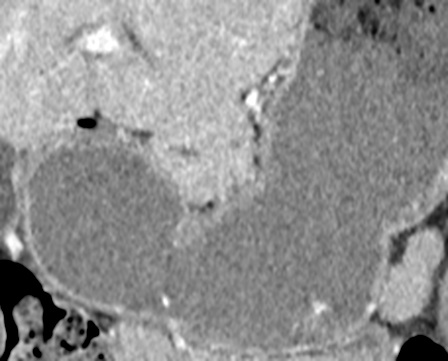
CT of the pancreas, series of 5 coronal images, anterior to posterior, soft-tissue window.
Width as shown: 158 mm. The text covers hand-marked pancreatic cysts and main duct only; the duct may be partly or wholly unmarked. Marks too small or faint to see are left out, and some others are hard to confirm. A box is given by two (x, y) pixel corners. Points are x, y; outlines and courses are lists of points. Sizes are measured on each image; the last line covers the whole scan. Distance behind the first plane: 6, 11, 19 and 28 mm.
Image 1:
This plane does not pass through a cyst. The main pancreatic duct meets this plane in two places, about 3 mm wide. The first duct segment runs through (173, 148) (194, 153). Position of the second duct segment: (236, 144).
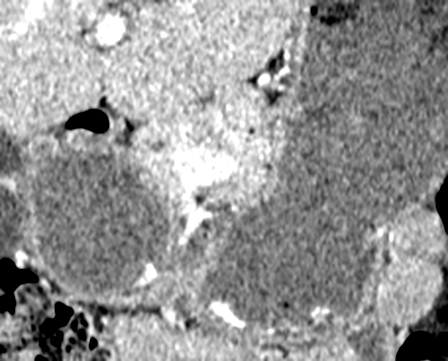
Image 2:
No pancreatic cyst is seen on this plane. The main duct is cut in two separate segments on this plane, about 3 mm wide. First duct segment: (158, 145). Position of the second duct segment: (252, 130).
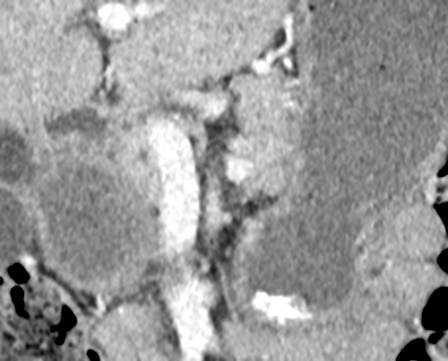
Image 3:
This plane does not pass through a cyst. The main duct crosses this plane, about 3 mm in caliber. Main duct at (144, 154).
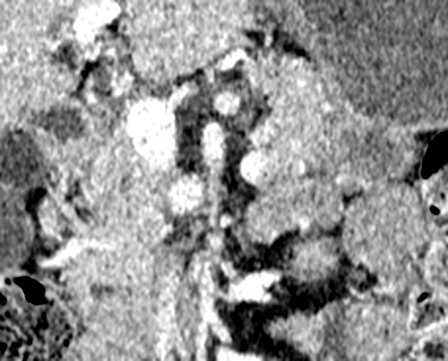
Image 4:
There is a pancreatic cystic lesion, measuring about 6 x 3 mm on this plane. It lies less than 1 mm from the main pancreatic duct on this image. The main duct crosses this plane, about 2 mm in diameter. Position of the cyst: (120, 178)-(128, 193). Main duct at (128, 175).
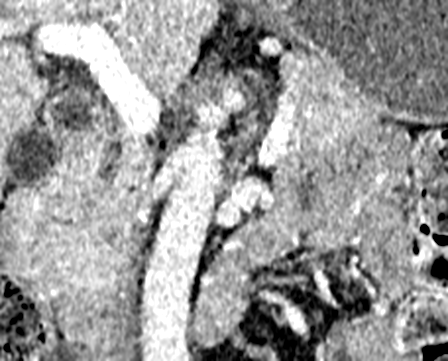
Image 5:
No pancreatic cyst is seen on this plane. The main duct crosses this plane, about 3 mm wide. Position of the main duct: (324, 98).
IMPRESSION: One cystic lesion in the pancreas, 5 mm. Main pancreatic duct up to about 3 mm.